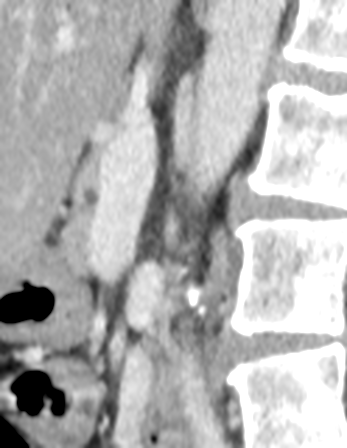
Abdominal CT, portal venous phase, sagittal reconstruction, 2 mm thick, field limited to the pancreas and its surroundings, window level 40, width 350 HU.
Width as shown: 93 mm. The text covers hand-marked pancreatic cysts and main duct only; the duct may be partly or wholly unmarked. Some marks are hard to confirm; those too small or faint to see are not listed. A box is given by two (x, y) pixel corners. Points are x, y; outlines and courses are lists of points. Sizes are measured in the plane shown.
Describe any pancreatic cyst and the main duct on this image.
This plane does not pass through a cyst. The main duct crosses this plane, about 5 mm wide. Position of the main duct: (90, 196).